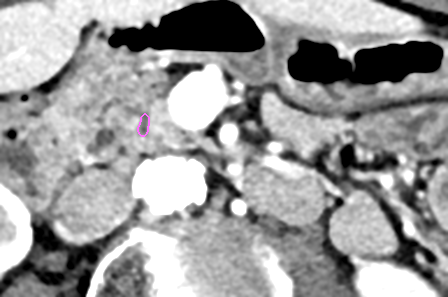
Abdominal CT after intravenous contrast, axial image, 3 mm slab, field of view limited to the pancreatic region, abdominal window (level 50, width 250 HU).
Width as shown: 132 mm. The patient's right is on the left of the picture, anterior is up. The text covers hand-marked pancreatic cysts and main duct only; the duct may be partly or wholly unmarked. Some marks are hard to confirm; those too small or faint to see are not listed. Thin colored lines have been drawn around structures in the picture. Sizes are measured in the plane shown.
The structure outlined in pink is the main pancreatic duct. The main pancreatic duct is cut across, about 3 mm in caliber.